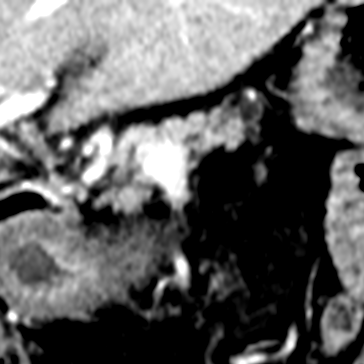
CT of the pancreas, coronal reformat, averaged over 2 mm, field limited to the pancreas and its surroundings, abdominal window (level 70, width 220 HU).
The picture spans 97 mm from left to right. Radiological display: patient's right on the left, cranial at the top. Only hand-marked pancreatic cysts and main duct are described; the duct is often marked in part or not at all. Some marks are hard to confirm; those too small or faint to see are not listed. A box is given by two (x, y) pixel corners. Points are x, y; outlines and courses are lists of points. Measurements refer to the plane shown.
There is a pancreatic cystic lesion, measuring about 7 x 5 mm on this plane. Cyst at (237, 99)-(257, 122).